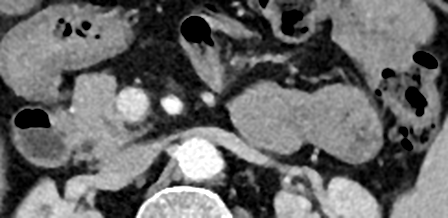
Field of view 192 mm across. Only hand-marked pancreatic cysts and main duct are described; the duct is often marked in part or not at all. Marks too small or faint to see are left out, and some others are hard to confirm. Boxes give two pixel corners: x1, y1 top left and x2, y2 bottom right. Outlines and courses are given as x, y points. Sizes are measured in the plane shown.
CT of the pancreas, axial image, 3 mm slab, field of view limited to the pancreatic region, soft-tissue window.
FINDINGS: This slice does not pass through a cyst. The main duct crosses this plane, about 3 mm in caliber. Main duct at (106, 121).
Conclusion: Main pancreatic duct up to about 3 mm in this view.